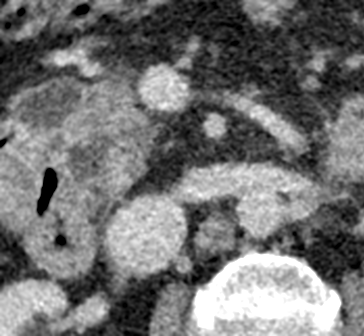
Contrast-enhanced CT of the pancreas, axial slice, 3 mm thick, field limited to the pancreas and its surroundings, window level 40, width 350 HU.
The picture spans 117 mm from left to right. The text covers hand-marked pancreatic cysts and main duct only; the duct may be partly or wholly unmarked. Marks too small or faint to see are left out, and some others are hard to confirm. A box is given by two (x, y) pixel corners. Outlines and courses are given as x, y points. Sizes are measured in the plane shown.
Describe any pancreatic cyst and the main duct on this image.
Three cystic areas are seen in the pancreas on this slice. From left to right on the picture: The first measures about 22 x 13 mm. The second measures about 18 by 14 mm. The third measures about 10 by 9 mm. The second and third belong to a single lesion that the plane cuts more than once. The second and third are under 3 mm apart and together measure about 27 x 14 mm. The first measures about 5 HU. The attenuation of the second is about 10 HU; the surrounding tissue measures about 75 HU. First area at (18, 79)-(80, 129). Second area: (67, 133)-(114, 180). Third area: (120, 126)-(144, 152).